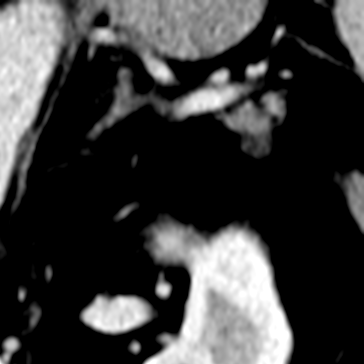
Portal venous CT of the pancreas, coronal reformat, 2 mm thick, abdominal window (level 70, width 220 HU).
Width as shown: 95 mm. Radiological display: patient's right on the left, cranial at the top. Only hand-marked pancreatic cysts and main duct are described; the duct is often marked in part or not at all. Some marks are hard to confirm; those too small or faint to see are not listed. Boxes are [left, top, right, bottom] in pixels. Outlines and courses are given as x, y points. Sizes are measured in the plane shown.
On this image: This plane shows a cyst in the pancreas, about 7 x 6 mm. Cyst at [243, 130, 269, 152].
Conclusion: Cyst in the pancreas.